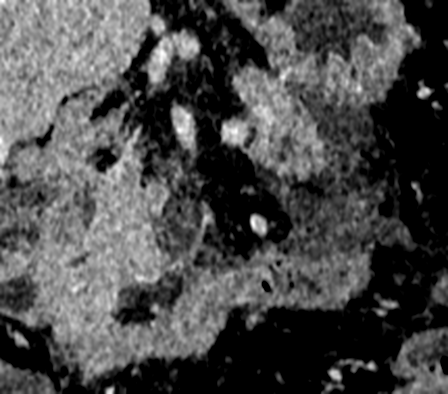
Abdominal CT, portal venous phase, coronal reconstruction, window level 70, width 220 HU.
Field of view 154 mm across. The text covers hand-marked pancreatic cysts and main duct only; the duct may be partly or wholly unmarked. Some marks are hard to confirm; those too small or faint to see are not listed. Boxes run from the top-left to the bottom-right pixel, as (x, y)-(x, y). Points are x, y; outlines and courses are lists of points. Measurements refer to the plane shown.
On this image: A cystic lesion is seen in the pancreas; it measures about 4 mm here. The main pancreatic duct meets this plane in two places, about 4 mm in diameter. Position of the cyst: (281, 156). First duct segment at (75, 262). Second duct segment: (287, 143).
IMPRESSION: 4 mm cystic lesion in the pancreas. Main pancreatic duct up to about 4 mm in this view.